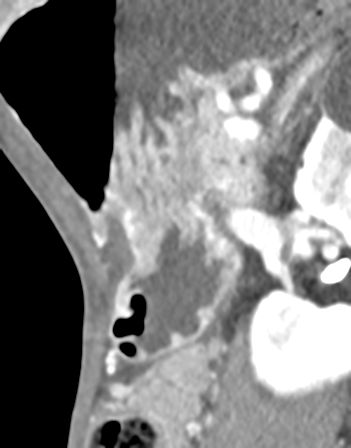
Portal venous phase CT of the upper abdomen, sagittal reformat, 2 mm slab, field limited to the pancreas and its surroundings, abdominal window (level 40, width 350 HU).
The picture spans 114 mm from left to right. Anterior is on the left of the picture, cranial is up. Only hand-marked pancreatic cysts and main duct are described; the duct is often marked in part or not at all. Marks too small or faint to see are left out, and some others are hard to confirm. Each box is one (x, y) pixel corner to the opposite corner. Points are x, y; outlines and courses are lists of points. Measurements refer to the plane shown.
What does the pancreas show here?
This plane does not pass through a cyst. The main duct crosses this plane, about 2 mm in diameter. Position of the main duct: (221, 161).